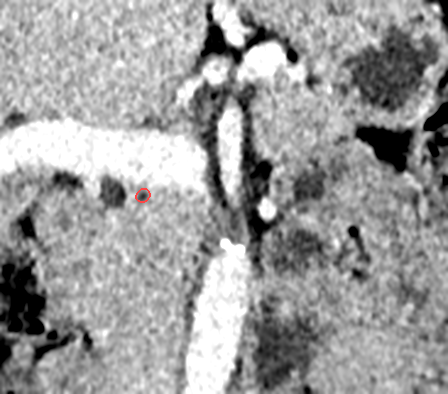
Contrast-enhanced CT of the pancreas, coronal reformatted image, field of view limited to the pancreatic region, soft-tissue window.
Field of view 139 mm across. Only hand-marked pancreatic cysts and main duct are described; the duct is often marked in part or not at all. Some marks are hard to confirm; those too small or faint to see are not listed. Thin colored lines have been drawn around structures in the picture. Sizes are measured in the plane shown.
Findings: The red outline marks the main pancreatic duct. The main duct crosses this plane, about 3 mm in diameter.
Conclusion: Main duct up to about 3 mm wide where seen.